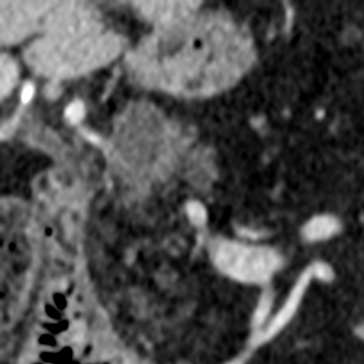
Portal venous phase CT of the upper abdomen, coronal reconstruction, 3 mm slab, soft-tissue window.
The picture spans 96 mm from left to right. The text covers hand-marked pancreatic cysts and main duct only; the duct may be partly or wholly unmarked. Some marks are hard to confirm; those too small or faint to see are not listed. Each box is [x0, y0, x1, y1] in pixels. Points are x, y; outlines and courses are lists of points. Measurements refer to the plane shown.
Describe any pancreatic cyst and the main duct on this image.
This plane shows a cyst in the pancreas, about 20 by 13 mm. Its attenuation is about 5 HU. Cyst at [113, 99, 163, 173].